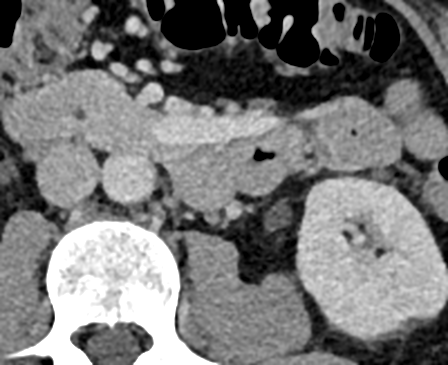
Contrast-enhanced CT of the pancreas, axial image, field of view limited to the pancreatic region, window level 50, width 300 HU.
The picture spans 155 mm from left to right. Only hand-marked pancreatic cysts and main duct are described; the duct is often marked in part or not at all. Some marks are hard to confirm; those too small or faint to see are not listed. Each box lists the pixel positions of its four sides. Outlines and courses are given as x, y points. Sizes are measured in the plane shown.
On this image: This slice shows a cystic lesion in the pancreas, about 5 mm. Cyst at (79, 114).
IMPRESSION: Pancreatic cystic lesion, up to 5 mm.